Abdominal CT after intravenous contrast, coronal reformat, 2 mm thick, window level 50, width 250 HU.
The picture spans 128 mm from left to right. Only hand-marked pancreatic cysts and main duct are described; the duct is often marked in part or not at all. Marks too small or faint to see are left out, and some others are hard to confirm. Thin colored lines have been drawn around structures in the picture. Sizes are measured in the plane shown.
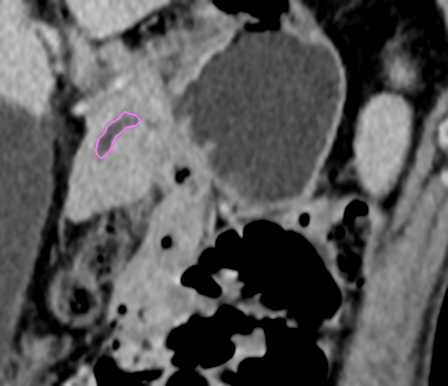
FINDINGS: The structure outlined in pink is the main pancreatic duct. This plane does not pass through a cyst. The main pancreatic duct runs in this plane for about 15 mm, about 4 mm in caliber.
IMPRESSION: Main pancreatic duct up to about 4 mm in this view.